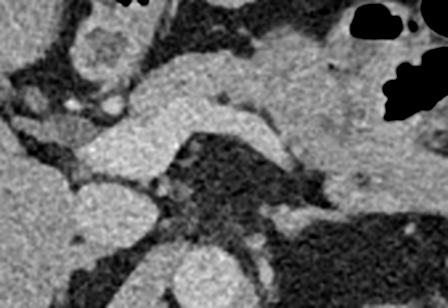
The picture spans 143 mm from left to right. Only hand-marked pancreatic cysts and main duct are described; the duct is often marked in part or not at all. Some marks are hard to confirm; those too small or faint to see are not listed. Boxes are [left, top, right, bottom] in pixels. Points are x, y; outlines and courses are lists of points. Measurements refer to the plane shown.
CT of the pancreas, transverse slice, abdominal window (level 40, width 350 HU).
No pancreatic cyst is seen on this slice. The main duct crosses this plane, about 2 mm in caliber. Main duct: (181, 82).